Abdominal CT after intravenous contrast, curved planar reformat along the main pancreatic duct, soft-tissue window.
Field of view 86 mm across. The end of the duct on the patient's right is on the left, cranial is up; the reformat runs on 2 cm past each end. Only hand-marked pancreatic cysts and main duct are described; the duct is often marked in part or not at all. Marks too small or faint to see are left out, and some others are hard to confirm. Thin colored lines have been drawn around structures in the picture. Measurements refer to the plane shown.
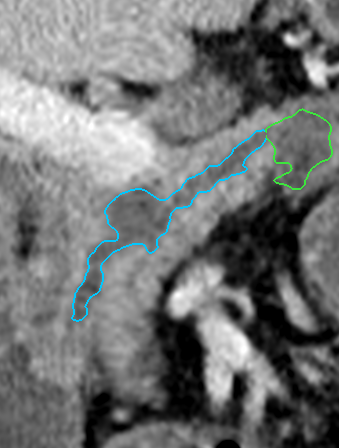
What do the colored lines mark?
The green outline marks a pancreatic cyst. The structure outlined in blue is the main pancreatic duct. Pancreatic cystic lesion, about 2.0 x 1.6 cm in this plane. It measures about 25 HU, against about 40 HU in the tissue around it. It comes within 1 mm of the main duct here. The main pancreatic duct runs in this plane for about 70 mm, 3 to 8 mm in diameter.